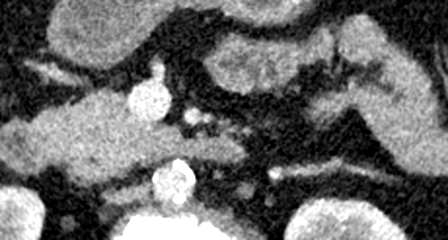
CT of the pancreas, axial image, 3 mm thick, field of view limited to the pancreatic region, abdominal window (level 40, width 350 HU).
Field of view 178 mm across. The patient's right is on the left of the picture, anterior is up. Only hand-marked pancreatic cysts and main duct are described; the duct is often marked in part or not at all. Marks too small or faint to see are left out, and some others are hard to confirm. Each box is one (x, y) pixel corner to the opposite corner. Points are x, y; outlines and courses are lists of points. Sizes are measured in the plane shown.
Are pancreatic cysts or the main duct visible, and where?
No pancreatic cyst is seen on this slice. The main duct crosses this plane, about 2 mm in diameter. Main duct: (92, 160).